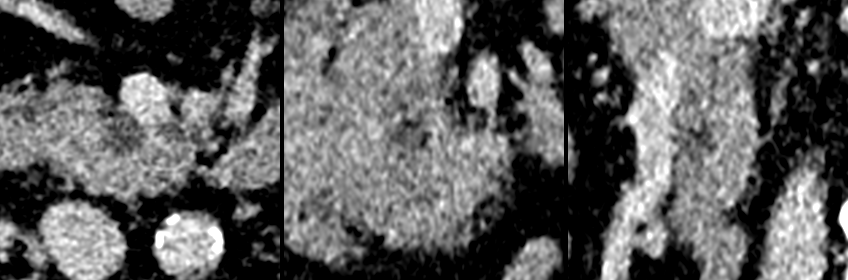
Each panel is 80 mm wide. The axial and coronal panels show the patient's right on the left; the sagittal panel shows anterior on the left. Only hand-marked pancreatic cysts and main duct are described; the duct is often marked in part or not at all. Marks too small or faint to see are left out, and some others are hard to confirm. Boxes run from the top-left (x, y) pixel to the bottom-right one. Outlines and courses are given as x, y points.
CT of the pancreas, three planes through a lesion (from the left: axial, coronal, sagittal), abdominal window (level 50, width 250 HU).
{"lesion": "All three panels show a cyst in the pancreas. On these planes it measures about 13 mm transverse, 15 mm anteroposterior and 11 mm craniocaudal. Volume: about 0.96 mL.", "measurements": "Its attenuation is about 10 HU; the surrounding tissue measures about 70 HU.", "position": "Outline of the cyst on the axial panel: 106,101 115,103 123,111 134,116 144,136 139,149 130,153 117,153 104,147 103,139 106,130 98,119 98,113 102,104. The edge of the cyst on the coronal panel runs through 417,113 422,115 423,122 428,131 428,137 424,146 412,152 407,147 392,144 387,129 402,119. Outline of the cyst on the sagittal panel: 701,124 707,125 711,130 715,148 710,155 703,155 699,162 693,162 685,154 677,150 672,141 672,136 680,126 694,128.", "impression": "15 mm cyst in the pancreas."}